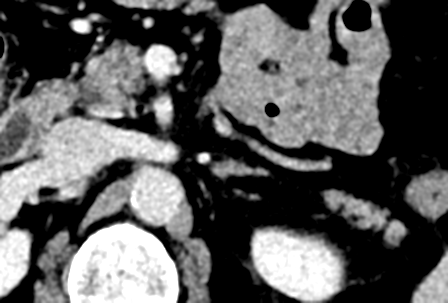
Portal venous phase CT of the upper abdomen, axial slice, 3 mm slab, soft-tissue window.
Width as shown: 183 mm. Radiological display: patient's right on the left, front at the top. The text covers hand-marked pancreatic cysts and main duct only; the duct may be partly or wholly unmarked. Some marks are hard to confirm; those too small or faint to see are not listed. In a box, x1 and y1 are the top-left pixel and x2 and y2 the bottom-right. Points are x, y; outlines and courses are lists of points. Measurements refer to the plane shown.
A cystic lesion is seen in the pancreas; it measures about 16 x 9 mm here. Its attenuation is about 25 HU; the surrounding tissue measures about 80 HU. The distance from it to the main pancreatic duct is about 4 mm. The main duct crosses this plane, about 3 mm in caliber. Position of the cyst: x1=78 y1=76 x2=110 y2=105. Main duct: (120, 86).